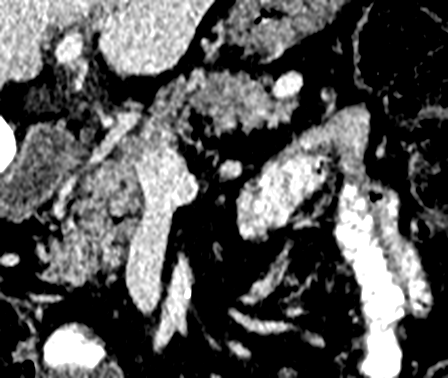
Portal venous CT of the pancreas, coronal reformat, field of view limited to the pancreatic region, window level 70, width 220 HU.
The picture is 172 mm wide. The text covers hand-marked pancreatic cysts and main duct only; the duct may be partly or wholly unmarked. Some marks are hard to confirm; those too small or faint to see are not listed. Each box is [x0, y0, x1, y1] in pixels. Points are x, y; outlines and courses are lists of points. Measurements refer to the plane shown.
Findings: No pancreatic cyst is seen on this plane. The main duct is cut in two separate segments on this plane, about 2 mm wide. Position of the first duct segment: (123, 184). Position of the second duct segment: (238, 103).
Summary: Main pancreatic duct up to about 2 mm in this view.